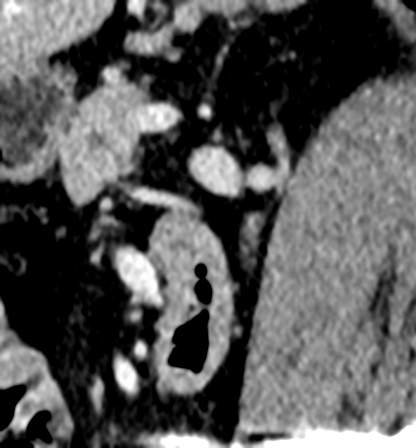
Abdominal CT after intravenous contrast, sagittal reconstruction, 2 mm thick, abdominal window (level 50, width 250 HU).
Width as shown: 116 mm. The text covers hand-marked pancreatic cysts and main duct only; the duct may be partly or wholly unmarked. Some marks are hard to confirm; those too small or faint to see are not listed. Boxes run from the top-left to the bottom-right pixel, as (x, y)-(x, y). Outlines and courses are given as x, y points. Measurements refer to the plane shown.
Description: This plane does not pass through a cyst. The main pancreatic duct is cut across, about 3 mm in caliber. Main duct at (96, 139).
Summary: Main pancreatic duct up to about 3 mm in this view.